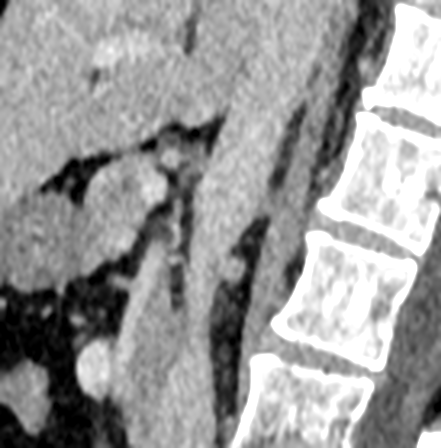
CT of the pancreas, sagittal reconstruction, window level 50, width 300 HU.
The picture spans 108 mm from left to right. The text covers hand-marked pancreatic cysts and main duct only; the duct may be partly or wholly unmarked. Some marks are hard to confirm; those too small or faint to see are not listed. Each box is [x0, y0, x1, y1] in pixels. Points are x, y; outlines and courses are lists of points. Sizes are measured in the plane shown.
This plane shows a cystic lesion in the pancreas, about 4 mm. Cyst at (126, 181).